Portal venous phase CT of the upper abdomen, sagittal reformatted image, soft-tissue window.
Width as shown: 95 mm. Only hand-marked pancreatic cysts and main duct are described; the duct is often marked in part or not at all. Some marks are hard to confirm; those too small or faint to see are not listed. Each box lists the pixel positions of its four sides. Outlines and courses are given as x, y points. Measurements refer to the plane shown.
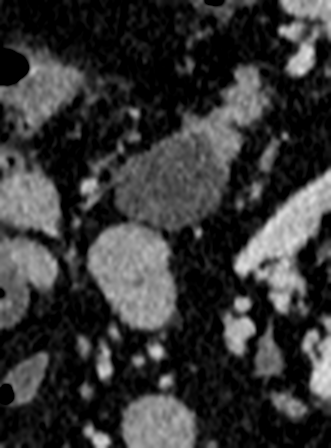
Pancreatic cystic lesion, about 33 by 24 mm in this plane. It measures about -5 HU. The edge of the cyst runs through (191, 133) (203, 135) (212, 145) (221, 165) (220, 174) (224, 193) (216, 205) (217, 211) (211, 216) (173, 233) (162, 227) (152, 226) (145, 220) (126, 215) (115, 203) (113, 192) (115, 177) (135, 169) (141, 163) (142, 156) (147, 152) (164, 147) (174, 140) (185, 138).